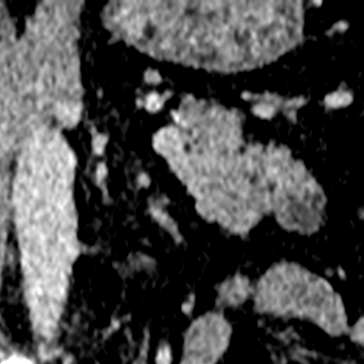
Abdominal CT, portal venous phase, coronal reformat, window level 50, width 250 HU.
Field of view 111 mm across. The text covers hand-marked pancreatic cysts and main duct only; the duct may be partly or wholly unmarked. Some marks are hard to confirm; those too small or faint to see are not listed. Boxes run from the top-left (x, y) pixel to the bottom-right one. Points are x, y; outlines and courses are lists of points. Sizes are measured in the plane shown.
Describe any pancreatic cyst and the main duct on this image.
Two pancreatic cystic lesions are seen on this plane. From left to right on the picture: The first is about 5 mm. The second measures about 15 x 13 mm. The second measures about 0 HU. First cyst: (267, 181) to (275, 197). Second cyst at (282, 192) to (321, 230).